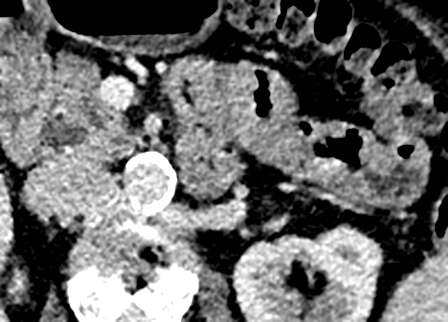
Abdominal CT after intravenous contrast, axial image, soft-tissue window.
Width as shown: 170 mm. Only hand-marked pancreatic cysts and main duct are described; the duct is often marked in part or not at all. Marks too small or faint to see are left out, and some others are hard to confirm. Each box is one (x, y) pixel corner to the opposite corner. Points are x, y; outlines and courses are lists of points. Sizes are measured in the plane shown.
Description: The main duct crosses this plane, about 4 mm wide. Main duct: (94, 119).
Summary: Main pancreatic duct up to about 4 mm in this view.